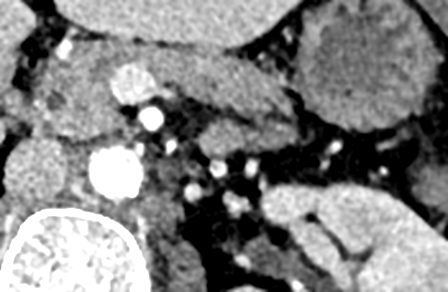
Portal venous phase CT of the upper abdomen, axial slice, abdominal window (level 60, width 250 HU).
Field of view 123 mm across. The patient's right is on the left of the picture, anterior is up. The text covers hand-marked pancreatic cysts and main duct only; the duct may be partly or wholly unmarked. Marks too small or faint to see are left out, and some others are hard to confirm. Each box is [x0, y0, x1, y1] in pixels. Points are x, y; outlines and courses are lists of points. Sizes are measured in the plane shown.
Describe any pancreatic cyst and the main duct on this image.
An 11 mm stretch of the main pancreatic duct lies in the plane, about 2 mm in diameter. Course of the main duct: 96,67 122,55.